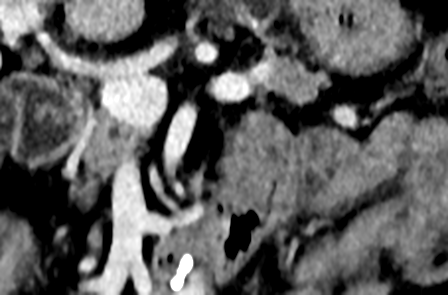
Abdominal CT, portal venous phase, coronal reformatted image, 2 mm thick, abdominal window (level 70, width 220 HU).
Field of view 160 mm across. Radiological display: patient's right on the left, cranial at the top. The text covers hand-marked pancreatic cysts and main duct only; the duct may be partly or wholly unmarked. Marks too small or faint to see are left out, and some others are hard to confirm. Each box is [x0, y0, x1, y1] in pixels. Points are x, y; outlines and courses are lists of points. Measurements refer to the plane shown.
Findings: No pancreatic cyst is seen on this plane. The main duct crosses this plane, about 3 mm in caliber. Position of the main duct: (114, 131).
Summary: Main pancreatic duct up to about 3 mm in this view.